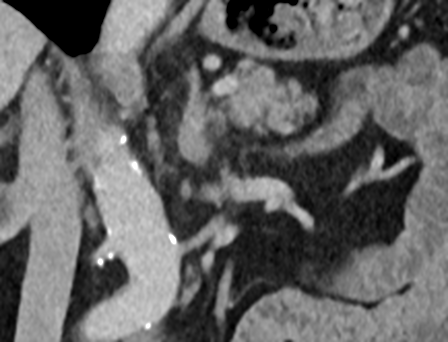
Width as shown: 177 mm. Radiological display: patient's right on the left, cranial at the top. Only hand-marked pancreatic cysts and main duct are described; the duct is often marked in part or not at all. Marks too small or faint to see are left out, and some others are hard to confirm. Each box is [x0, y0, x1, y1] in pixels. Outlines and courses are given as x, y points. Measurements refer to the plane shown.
Abdominal CT after intravenous contrast, coronal reformat, 2 mm thick, field limited to the pancreas and its surroundings, soft-tissue window.
Findings: This plane does not pass through a cyst. The main duct crosses this plane, about 2 mm wide. Main duct: (280, 100).
Impression: Main pancreatic duct up to about 2 mm in this view.